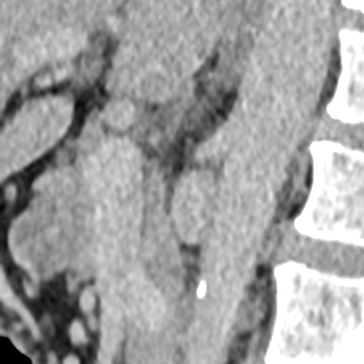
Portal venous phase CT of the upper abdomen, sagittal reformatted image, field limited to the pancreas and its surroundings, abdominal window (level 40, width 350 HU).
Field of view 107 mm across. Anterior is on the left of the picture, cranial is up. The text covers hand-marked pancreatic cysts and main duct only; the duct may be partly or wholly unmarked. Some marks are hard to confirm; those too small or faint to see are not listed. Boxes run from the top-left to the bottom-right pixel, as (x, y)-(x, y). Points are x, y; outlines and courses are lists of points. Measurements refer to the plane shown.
{"cysts": "This plane shows a cystic lesion in the pancreas, about 5 mm.", "position": "Position of the cyst: (61, 146)-(77, 162).", "impression": "Pancreatic cystic lesion, up to 5 mm."}